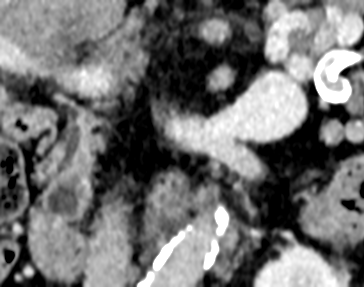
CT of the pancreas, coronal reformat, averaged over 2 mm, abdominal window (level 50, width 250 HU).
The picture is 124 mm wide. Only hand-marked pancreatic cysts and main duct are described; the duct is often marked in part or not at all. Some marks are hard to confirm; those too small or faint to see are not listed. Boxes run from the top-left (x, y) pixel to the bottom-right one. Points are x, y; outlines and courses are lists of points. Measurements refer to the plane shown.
Findings: Pancreatic cystic lesion, about 12 x 10 mm in this plane. Cyst at (48, 184) to (78, 218).
Conclusion: Cystic lesion in the pancreas.